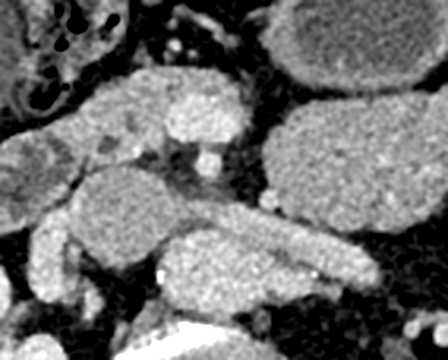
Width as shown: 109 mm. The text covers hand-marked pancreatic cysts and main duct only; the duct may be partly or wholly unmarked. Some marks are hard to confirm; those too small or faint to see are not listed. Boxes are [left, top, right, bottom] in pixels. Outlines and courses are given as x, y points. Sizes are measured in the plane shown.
Abdominal CT, portal venous phase, axial image, abdominal window (level 50, width 250 HU).
Findings: This slice does not pass through a cyst. The main pancreatic duct is cut across, about 3 mm in caliber. Main duct: (131, 126).
Conclusion: Main pancreatic duct up to about 3 mm in this view.